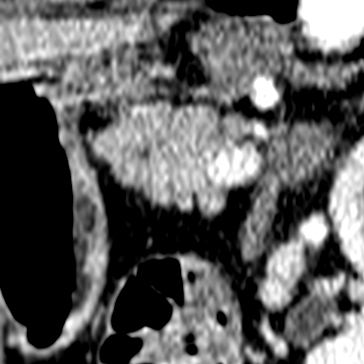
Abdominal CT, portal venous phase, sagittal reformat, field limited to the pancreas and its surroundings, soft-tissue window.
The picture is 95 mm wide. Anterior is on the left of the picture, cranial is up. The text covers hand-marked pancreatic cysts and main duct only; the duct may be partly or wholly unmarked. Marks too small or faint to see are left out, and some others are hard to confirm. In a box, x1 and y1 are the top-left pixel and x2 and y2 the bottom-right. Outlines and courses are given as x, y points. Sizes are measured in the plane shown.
- Cysts: This plane shows a cystic lesion in the pancreas, about 4 mm.
- Position: Cyst: (143, 155).
- Impression: Pancreatic cystic lesion.